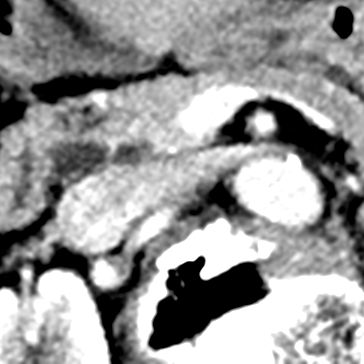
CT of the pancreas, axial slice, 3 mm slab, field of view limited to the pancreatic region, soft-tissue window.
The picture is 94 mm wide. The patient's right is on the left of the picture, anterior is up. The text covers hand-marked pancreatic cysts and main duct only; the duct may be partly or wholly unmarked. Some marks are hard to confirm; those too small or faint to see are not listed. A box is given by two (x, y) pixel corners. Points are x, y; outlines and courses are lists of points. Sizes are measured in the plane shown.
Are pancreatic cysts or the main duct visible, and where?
This slice shows a cystic lesion in the pancreas, about 6 by 4 mm. Cyst at (119, 145)-(141, 160).